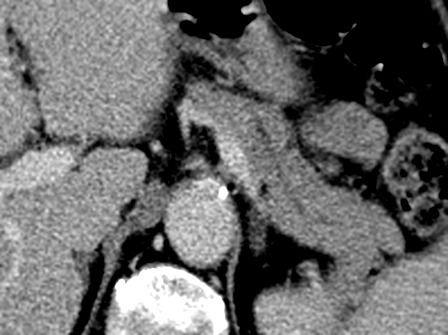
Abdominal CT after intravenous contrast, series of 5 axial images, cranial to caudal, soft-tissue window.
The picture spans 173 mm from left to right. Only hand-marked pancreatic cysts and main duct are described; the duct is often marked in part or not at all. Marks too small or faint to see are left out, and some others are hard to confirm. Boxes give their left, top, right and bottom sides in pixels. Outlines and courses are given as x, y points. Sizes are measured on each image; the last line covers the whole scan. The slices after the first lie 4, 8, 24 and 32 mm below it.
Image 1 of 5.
This slice does not pass through a cyst. The main pancreatic duct meets this plane in two places, about 2 mm wide. The first duct segment runs through (259, 129) (267, 139). The second duct segment runs through (297, 204) (301, 211).
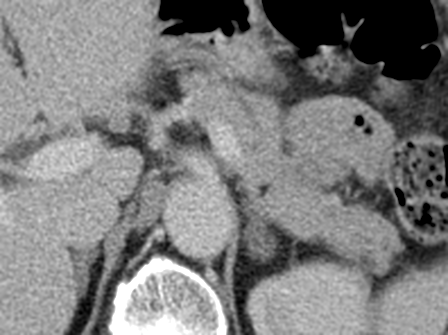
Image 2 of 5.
No pancreatic cyst is seen on this slice. The main duct can be followed for about 8 mm on this slice, about 3 mm in diameter. Course of the main duct: (241, 100) (249, 111).
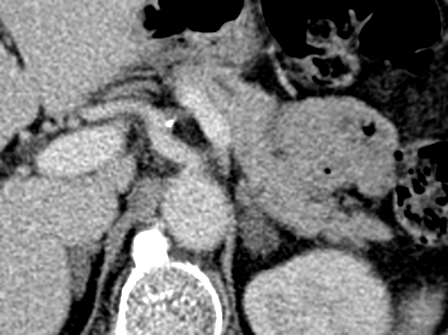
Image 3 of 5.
No pancreatic cyst is seen on this slice. The main duct can be followed for about 10 mm on this slice, about 3 mm in diameter. Course of the main duct: (217, 80) (229, 91).
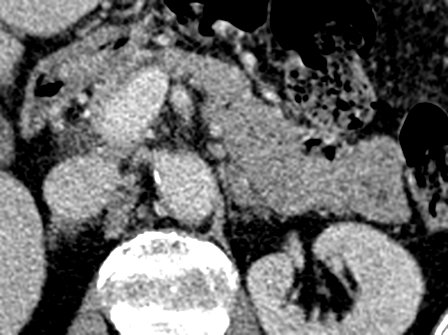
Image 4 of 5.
No pancreatic cyst is seen on this slice. The main duct crosses this plane, about 3 mm wide. Position of the main duct: (155, 60).
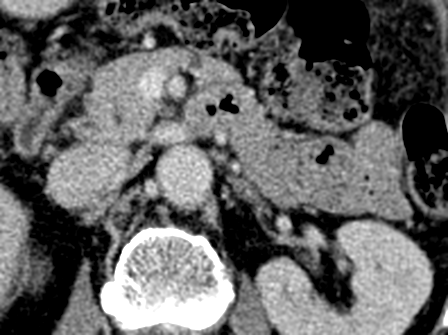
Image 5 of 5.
Pancreatic cyst, about 7 x 6 mm in this plane. The main pancreatic duct is cut across, about 3 mm in caliber. Cyst: left=188, top=52, right=201, bottom=68. Main duct at (117, 117).
IMPRESSION: Pancreatic cyst, up to 9 mm. Main pancreatic duct up to about 3 mm.